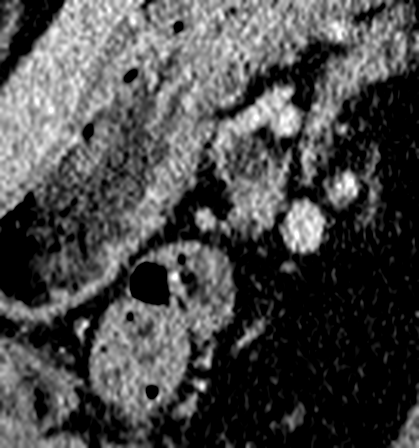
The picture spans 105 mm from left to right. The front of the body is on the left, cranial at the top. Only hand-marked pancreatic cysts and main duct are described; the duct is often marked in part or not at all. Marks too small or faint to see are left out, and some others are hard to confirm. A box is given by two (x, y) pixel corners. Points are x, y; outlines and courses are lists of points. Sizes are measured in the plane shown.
Abdominal CT, portal venous phase, sagittal reformatted image, field limited to the pancreas and its surroundings, soft-tissue window.
- Cysts: Pancreatic cystic lesion, about 16 x 12 mm in this plane.
- Measurements: Its attenuation is about 10 HU.
- Position: Cyst at (223, 133)-(268, 195).
- Impression: Pancreatic cystic lesion, up to 16 mm.